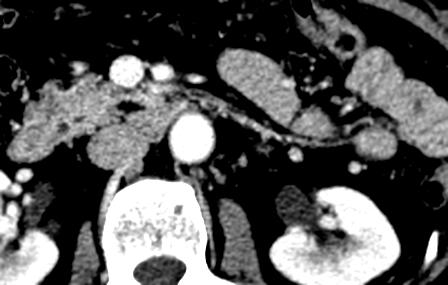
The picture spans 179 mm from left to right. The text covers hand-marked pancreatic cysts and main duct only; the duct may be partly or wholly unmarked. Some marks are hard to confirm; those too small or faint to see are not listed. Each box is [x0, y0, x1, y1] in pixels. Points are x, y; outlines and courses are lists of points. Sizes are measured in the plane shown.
Portal venous phase CT of the upper abdomen, axial slice, averaged over 3 mm, field of view limited to the pancreatic region, window level 70, width 220 HU.
{"cysts": "This slice does not pass through a cyst.", "main duct": "The main duct crosses this plane, about 3 mm in caliber.", "position": "Position of the main duct: (77, 120).", "impression": "Main duct up to about 3 mm wide where seen."}